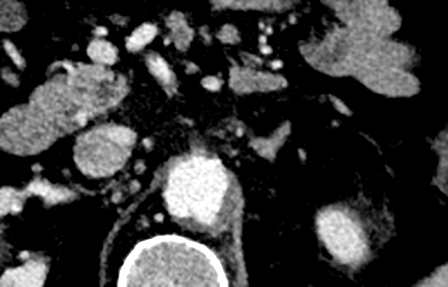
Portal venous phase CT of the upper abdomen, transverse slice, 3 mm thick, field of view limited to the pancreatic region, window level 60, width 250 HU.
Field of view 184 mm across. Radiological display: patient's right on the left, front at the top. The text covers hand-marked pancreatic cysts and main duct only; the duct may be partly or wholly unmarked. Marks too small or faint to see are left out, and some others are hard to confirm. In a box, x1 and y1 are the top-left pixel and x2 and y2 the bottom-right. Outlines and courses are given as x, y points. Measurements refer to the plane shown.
There is a pancreatic cystic lesion, measuring about 9 x 6 mm on this slice. Cyst at x1=94 y1=80 x2=108 y2=100.